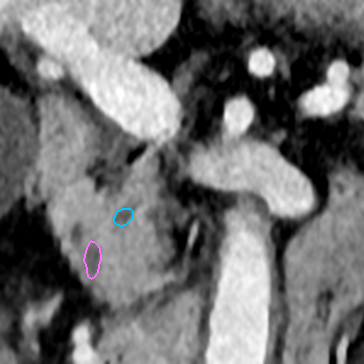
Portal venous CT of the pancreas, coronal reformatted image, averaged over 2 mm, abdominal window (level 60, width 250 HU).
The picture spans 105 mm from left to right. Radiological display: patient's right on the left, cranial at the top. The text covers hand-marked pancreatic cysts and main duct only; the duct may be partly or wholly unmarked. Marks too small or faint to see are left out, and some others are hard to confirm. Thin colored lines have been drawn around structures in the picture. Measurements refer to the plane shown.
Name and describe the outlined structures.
The pink outline marks a pancreatic cyst. The blue outline marks the main pancreatic duct. There is a pancreatic cyst, measuring about 10 x 4 mm on this plane. The main pancreatic duct is cut across, about 3 mm wide.